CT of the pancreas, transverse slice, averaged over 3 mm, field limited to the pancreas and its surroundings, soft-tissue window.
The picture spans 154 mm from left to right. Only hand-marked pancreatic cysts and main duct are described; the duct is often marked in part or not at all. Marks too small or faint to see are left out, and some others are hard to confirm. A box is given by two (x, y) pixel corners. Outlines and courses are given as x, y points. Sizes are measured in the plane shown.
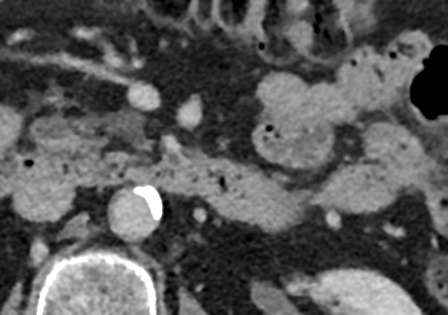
A cystic lesion is seen in the pancreas; it measures about 15 by 8 mm here. Cyst: (97, 112)-(140, 134).